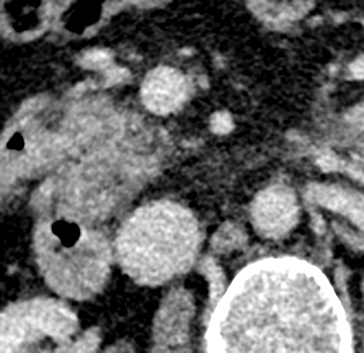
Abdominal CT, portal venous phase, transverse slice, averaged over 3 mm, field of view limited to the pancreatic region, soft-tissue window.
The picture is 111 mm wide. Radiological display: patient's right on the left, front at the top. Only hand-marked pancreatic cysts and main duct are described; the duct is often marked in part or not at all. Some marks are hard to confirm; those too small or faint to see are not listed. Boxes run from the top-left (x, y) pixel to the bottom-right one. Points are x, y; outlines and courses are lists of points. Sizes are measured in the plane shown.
This slice shows two cysts in the pancreas. They are listed from left to right on the picture. The first measures about 10 by 8 mm. The second is about 4 mm. Outline of the first cyst: 56,105 61,105 64,108 65,115 60,123 60,128 51,131 44,128 41,122 34,117 34,114 40,109 47,109. Position of the second cyst: (116, 178).